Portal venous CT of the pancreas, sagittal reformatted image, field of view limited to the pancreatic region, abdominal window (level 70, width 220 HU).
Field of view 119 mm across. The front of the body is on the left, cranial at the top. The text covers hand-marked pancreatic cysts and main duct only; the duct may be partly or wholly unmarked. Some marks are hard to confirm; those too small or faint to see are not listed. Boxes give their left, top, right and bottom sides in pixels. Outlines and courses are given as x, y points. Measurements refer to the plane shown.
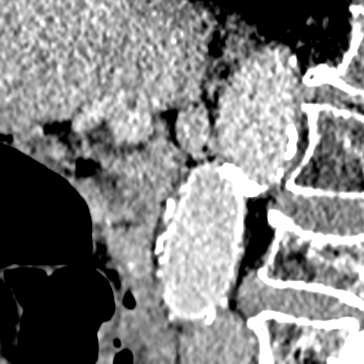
Pancreatic cystic lesion, about 7 x 4 mm in this plane. Position of the cyst: left=115, top=217, right=135, bottom=230.